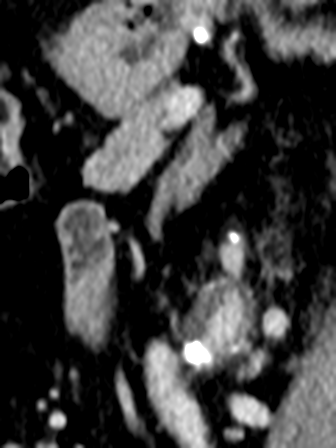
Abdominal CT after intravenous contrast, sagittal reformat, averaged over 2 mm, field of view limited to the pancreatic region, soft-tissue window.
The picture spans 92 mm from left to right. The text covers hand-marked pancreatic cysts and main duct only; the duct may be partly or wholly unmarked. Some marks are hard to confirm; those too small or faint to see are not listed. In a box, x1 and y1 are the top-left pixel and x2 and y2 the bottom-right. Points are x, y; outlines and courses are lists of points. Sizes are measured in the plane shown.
{"cysts": "This plane does not pass through a cyst.", "main duct": "The main pancreatic duct is cut across, about 2 mm wide.", "position": "Position of the main duct: (119, 154).", "impression": "Main pancreatic duct up to about 2 mm in this view."}